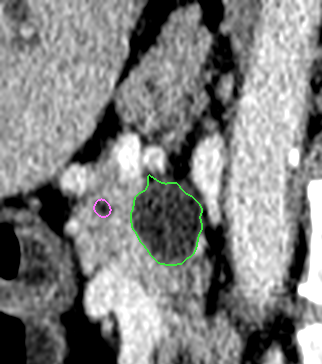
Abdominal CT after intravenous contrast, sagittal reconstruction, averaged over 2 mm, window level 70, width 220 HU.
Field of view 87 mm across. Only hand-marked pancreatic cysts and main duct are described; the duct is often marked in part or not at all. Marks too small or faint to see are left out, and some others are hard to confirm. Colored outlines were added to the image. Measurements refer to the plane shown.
The structure outlined in green is a cystic lesion of the pancreas. The structure outlined in pink is the main pancreatic duct. This plane shows a cyst in the pancreas, about 25 x 19 mm. Its attenuation is about 5 HU; the surrounding tissue measures about 95 HU. The main pancreatic duct is cut across, about 4 mm wide.